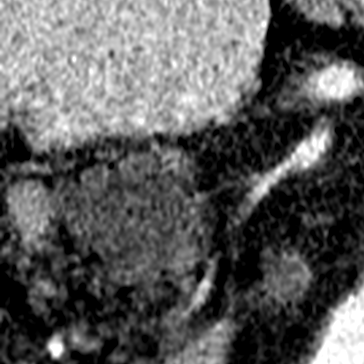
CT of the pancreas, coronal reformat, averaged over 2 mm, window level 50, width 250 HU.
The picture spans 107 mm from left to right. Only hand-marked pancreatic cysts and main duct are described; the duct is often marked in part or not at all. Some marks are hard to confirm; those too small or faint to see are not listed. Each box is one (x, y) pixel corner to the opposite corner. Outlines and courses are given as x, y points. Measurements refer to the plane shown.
There is a pancreatic cystic lesion, measuring about 45 by 39 mm on this plane. It measures about 0 HU. Position of the cyst: (52, 154) to (196, 283).